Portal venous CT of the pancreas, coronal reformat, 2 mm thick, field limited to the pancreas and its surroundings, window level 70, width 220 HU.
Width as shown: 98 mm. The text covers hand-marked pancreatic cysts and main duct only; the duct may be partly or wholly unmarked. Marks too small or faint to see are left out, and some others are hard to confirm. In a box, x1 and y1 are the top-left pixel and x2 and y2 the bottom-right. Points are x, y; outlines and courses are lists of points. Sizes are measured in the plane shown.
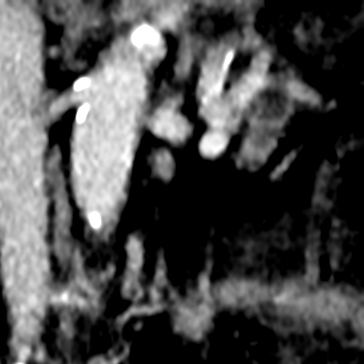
A cyst is seen in the pancreas; it measures about 14 x 8 mm here. Its attenuation is about 0 HU. Cyst at x1=255 y1=72 x2=287 y2=118.